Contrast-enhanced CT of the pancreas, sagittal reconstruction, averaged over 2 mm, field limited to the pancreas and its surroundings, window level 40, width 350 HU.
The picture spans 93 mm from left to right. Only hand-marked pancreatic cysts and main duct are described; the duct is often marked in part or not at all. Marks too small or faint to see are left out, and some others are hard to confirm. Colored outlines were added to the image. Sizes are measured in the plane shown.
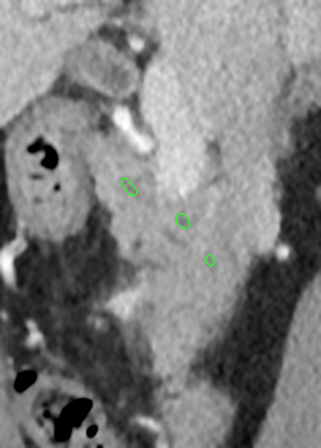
The green outline marks the main pancreatic duct. This plane does not pass through a cyst. The main pancreatic duct meets this plane in three places, about 3 mm wide.